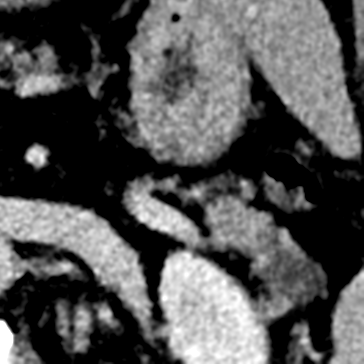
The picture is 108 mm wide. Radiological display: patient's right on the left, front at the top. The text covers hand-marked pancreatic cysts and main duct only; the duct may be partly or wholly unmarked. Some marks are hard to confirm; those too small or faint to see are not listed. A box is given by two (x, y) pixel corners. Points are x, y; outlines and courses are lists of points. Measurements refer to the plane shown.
Abdominal CT, portal venous phase, axial slice, 3 mm thick, soft-tissue window.
Findings: This slice shows a cyst in the pancreas, about 23 x 15 mm. Its attenuation is about 15 HU. The edge of the cyst runs through (273, 233) (276, 235) (278, 246) (281, 249) (297, 258) (313, 263) (319, 268) (324, 283) (324, 288) (320, 293) (304, 301) (292, 301) (279, 292) (270, 292) (267, 290) (262, 278) (262, 270) (272, 255) (273, 251) (267, 244).
IMPRESSION: Pancreatic cyst.